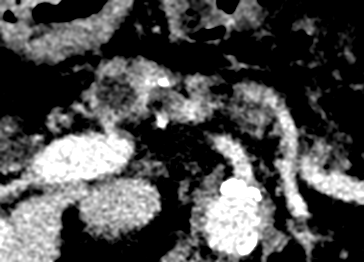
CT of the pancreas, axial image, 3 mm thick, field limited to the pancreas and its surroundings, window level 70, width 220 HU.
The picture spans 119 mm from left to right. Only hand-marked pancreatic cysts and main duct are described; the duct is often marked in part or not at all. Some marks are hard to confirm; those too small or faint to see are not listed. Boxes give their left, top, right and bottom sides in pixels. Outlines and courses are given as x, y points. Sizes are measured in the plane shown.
- Cysts: There is a pancreatic cyst, measuring about 13 mm on this slice.
- Measurements: It measures about 10 HU, against about 75 HU in the tissue around it.
- Position: Cyst at left=97, top=74, right=135, bottom=111.
- Impression: Pancreatic cyst.